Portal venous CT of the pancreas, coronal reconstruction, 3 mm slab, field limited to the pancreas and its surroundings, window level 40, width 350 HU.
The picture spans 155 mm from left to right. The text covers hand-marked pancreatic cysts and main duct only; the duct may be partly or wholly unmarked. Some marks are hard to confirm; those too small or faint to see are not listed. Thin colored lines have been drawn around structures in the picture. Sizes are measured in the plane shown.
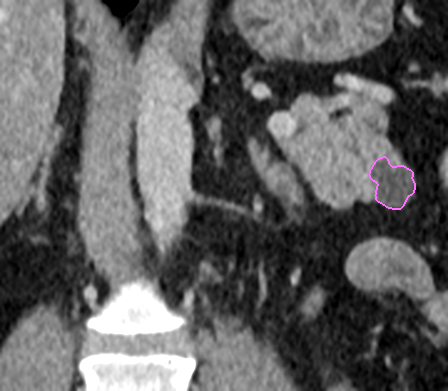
The pink outline marks a pancreatic cyst. A cystic lesion is seen in the pancreas; it measures about 18 x 14 mm here. It measures about 0 HU.